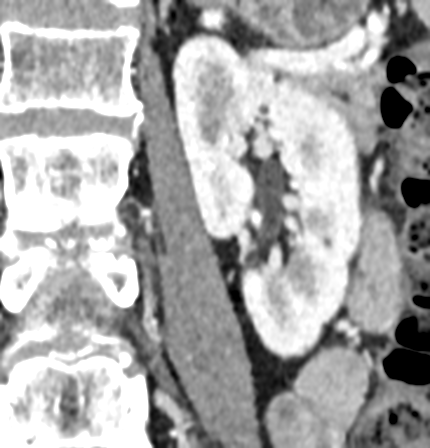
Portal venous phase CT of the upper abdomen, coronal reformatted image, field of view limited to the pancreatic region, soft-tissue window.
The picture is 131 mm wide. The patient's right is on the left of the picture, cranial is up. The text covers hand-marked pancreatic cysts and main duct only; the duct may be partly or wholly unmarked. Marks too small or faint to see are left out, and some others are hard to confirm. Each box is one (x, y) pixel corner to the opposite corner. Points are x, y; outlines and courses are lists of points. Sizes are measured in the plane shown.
A cyst is seen in the pancreas; it measures about 6 x 3 mm here. Cyst at (332, 86) to (348, 101).